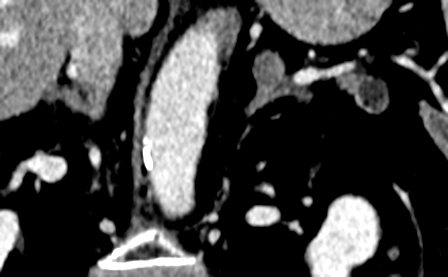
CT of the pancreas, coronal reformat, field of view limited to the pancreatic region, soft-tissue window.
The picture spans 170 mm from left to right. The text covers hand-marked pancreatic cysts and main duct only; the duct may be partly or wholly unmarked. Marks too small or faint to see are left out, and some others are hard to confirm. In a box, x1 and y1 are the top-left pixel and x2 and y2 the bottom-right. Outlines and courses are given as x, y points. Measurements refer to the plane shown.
- Cysts: This plane shows a cyst in the pancreas, about 1.4 x 1.2 cm.
- Measurements: Its attenuation is about 5 HU.
- Position: Cyst at x1=358 y1=76 x2=388 y2=110.
- Impression: 14 mm cyst in the pancreas.